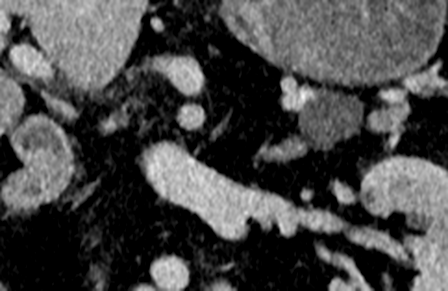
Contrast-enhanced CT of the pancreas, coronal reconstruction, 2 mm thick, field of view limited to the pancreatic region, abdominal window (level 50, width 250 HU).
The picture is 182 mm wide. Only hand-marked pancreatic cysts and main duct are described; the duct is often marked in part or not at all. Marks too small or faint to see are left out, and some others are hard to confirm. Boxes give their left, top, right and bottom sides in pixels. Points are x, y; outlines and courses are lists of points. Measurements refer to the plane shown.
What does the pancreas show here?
A cyst is seen in the pancreas; it measures about 27 x 22 mm here. It measures about 10 HU. Outline of the cyst: (323, 94) (339, 94) (355, 98) (362, 109) (361, 115) (362, 121) (356, 125) (351, 132) (344, 136) (331, 138) (329, 140) (331, 146) (330, 149) (327, 151) (323, 151) (317, 148) (316, 143) (311, 135) (307, 131) (302, 130) (298, 126) (298, 116) (303, 107) (308, 102) (312, 101) (318, 96).